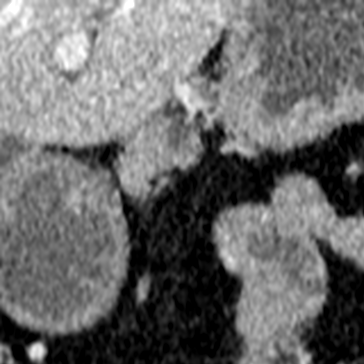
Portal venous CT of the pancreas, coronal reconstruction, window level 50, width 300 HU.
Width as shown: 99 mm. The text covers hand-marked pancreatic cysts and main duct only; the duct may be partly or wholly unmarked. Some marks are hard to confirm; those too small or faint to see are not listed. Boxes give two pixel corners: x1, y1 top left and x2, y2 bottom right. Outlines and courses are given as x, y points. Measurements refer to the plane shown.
Findings: There is a pancreatic cyst, measuring about 9 x 6 mm on this plane. Cyst: x1=167 y1=119 x2=189 y2=151.
Impression: 9 mm cyst in the pancreas.